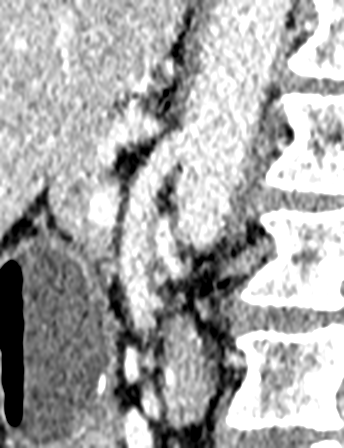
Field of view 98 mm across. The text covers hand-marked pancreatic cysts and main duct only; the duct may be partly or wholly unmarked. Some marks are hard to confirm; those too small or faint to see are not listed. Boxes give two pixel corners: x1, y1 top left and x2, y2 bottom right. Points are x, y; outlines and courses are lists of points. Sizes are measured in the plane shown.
Portal venous CT of the pancreas, sagittal reformat, field limited to the pancreas and its surroundings, window level 60, width 250 HU.
On this image: No pancreatic cyst is seen on this plane. The main duct crosses this plane, about 3 mm in diameter. Position of the main duct: (74, 189).
Summary: Main duct up to about 3 mm wide where seen.